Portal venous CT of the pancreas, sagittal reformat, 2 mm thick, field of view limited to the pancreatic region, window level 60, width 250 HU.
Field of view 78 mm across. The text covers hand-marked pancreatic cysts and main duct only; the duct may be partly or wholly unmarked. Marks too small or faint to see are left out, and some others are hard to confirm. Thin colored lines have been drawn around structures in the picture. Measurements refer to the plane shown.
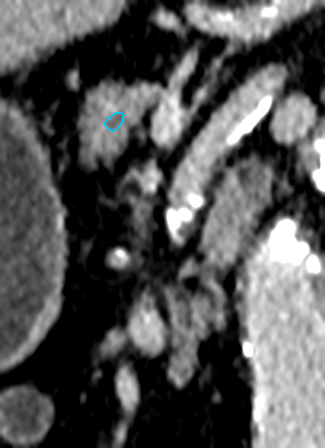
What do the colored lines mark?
The structure outlined in blue is the main pancreatic duct. This plane does not pass through a cyst. The main pancreatic duct is cut across, about 3 mm wide.